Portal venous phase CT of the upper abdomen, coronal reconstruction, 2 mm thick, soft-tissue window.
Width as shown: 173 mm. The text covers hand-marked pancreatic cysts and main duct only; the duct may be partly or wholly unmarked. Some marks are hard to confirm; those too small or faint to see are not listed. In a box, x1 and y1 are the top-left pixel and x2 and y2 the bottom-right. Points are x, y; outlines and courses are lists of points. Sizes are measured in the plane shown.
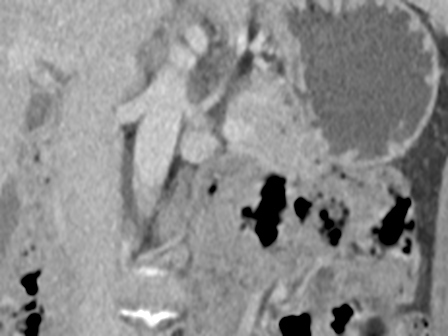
No pancreatic cyst is seen on this plane. The main duct crosses this plane, about 3 mm in diameter. Main duct at (283, 130).